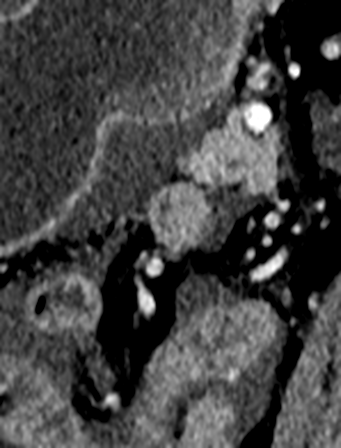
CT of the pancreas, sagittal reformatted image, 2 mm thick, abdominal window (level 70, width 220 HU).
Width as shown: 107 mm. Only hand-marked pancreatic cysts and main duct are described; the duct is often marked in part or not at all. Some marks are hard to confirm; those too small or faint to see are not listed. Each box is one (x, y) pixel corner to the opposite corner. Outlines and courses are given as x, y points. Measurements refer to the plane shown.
This plane does not pass through a cyst. The main pancreatic duct is cut across, about 3 mm in diameter. Position of the main duct: (233, 163).